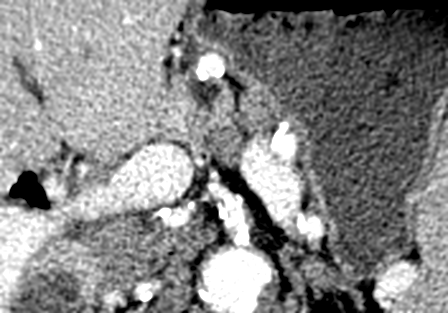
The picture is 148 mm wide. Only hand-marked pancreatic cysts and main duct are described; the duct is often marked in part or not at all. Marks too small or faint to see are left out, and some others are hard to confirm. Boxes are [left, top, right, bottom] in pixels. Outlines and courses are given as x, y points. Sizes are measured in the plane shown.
Contrast-enhanced CT of the pancreas, axial image, field of view limited to the pancreatic region, window level 70, width 220 HU.
FINDINGS: One pancreatic cystic lesion appears as two separate parts on this slice. They are listed from left to right on the picture. The first is about 5 mm. The second measures about 10 x 9 mm. The attenuation of the second is about 15 HU. Position of the first part: (184, 64). Outline of the second part: 193,80 215,84 218,87 218,95 209,106 199,104 192,97 190,85.
Impression: Pancreatic cystic lesion.